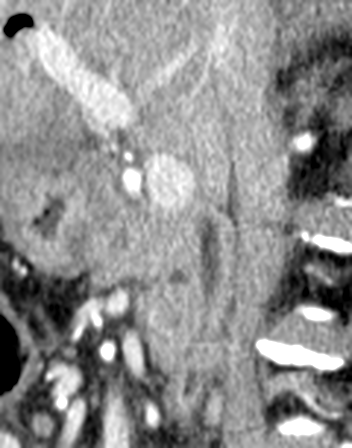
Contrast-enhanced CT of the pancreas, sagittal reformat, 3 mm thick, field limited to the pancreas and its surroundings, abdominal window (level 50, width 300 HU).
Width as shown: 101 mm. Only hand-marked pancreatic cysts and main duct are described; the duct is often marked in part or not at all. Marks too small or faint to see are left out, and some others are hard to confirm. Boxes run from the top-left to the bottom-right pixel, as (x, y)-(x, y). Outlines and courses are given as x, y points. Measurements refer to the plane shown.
Findings: A cystic lesion is seen in the pancreas; it measures about 6 by 4 mm here. Cyst at (171, 269)-(185, 288).
Summary: Cystic lesion in the pancreas.